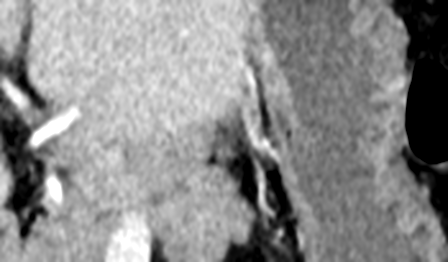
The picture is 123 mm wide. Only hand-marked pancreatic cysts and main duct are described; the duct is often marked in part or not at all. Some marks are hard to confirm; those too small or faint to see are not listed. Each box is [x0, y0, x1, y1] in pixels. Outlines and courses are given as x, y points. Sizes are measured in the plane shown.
Portal venous CT of the pancreas, coronal reconstruction, 2 mm thick, field of view limited to the pancreatic region, abdominal window (level 50, width 250 HU).
This plane does not pass through a cyst. The main pancreatic duct meets this plane in two places, about 2 mm wide. First duct segment: (97, 218). Second duct segment at (156, 199).